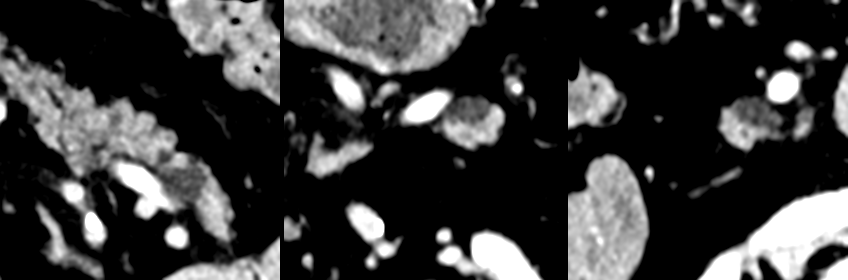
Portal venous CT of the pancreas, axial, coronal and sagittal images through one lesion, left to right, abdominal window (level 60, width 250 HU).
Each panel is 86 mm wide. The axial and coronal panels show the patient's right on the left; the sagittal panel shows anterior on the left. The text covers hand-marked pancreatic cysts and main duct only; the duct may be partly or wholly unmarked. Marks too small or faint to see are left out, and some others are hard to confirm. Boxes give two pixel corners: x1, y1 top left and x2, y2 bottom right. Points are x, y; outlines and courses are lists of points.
All three panels show a cystic lesion in the pancreas. On these planes it measures about 14 mm transverse, 14 mm anteroposterior and 12 mm craniocaudal. Volume: about 0.91 mL. Its attenuation is about 15 HU. The edge of the cyst on the axial panel runs through 193,165 198,167 205,177 199,196 195,201 190,203 184,204 177,202 170,198 163,189 162,179 166,174 173,170 183,169. The edge of the cyst on the coronal panel runs through 475,88 483,93 489,104 487,114 482,122 470,124 459,120 450,121 443,115 443,111 446,108 455,104. The edge of the cyst on the sagittal panel runs through 748,89 753,90 770,106 777,119 777,124 774,127 755,126 740,121 734,109 734,105 740,96.